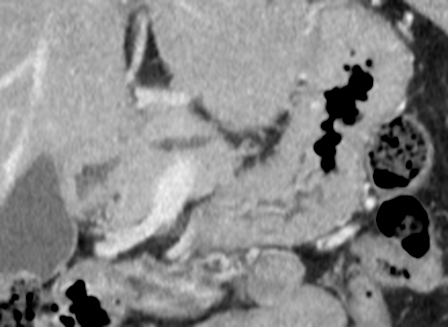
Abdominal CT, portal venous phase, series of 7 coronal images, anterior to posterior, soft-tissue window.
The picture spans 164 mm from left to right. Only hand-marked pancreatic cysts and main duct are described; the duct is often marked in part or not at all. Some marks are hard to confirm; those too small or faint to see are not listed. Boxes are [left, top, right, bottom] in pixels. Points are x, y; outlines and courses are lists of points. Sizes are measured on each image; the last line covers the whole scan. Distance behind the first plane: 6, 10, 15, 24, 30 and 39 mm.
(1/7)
No pancreatic cyst is seen on this plane. A 25 mm stretch of the main pancreatic duct lies in the plane, about 5 mm in caliber. The main duct runs through 154,145 176,143 207,139.
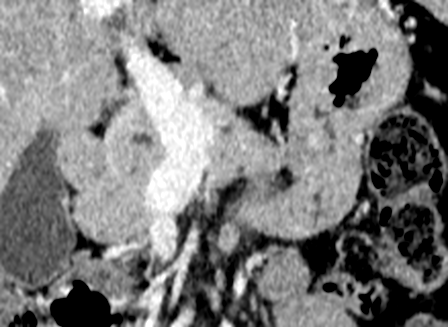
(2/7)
The main pancreatic duct meets this plane in two places, 3 to 5 mm in caliber. First duct segment: (143, 139). Second duct segment at (226, 130).
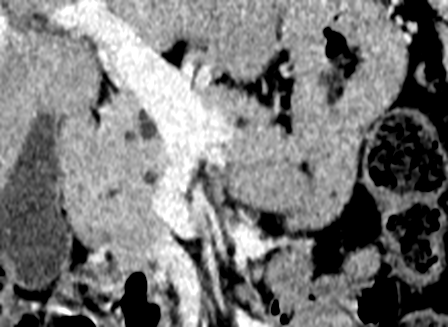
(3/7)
This plane shows two cysts in the pancreas. They are listed from left to right, the upper first where one lies above another. The first measures about 13 by 7 mm. The second measures about 4 mm. The main duct is cut in two separate segments on this plane, about 4 mm in diameter. Position of the first cyst: [138, 110, 159, 143]. Position of the second cyst: (148, 180). First duct segment: (129, 136). Second duct segment at (241, 121).
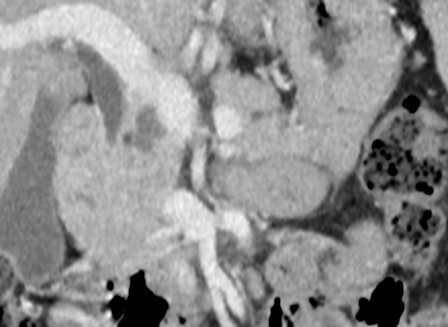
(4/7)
There is a pancreatic cyst, measuring about 20 x 12 mm on this plane. It measures about 50 HU, against about 115 HU in the tissue around it. The main pancreatic duct meets this plane in two places, about 4 mm in caliber. Cyst at [134, 106, 166, 157]. Position of the first duct segment: (127, 136). Second duct segment at (258, 115).
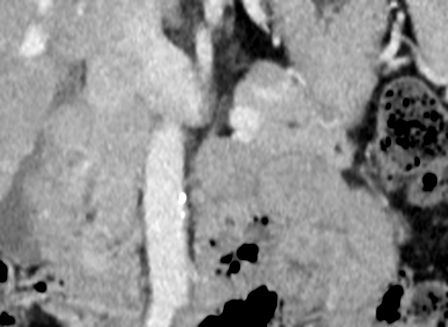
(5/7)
The main pancreatic duct is cut across, about 3 mm wide. Main duct: (291, 125).
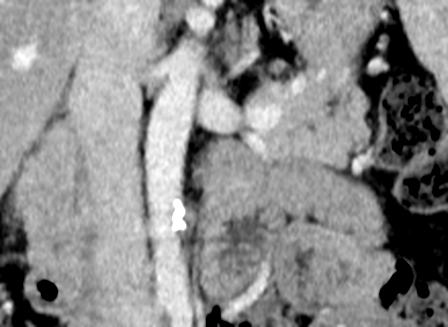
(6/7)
No pancreatic cyst is seen on this plane. The main pancreatic duct is cut across, about 3 mm in caliber. Main duct: (310, 126).
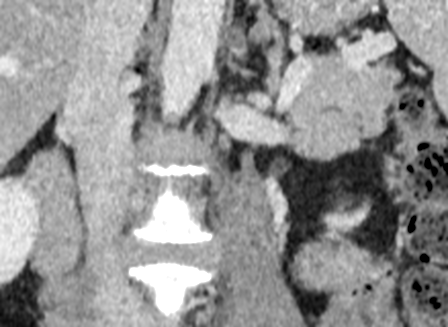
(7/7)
This plane does not pass through a cyst. The main duct crosses this plane, about 3 mm in caliber. Position of the main duct: (335, 108).
Summary: Two pancreatic cysts; the largest measures up to 22 mm. The main duct measures up to about 5 mm.